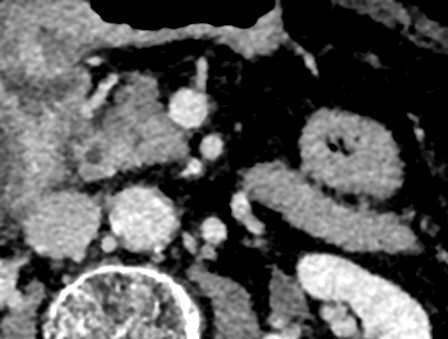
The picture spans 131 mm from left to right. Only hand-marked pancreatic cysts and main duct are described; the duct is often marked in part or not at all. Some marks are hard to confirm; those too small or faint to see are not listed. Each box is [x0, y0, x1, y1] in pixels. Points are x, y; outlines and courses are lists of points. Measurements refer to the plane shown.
Abdominal CT, portal venous phase, axial image, abdominal window (level 50, width 250 HU).
FINDINGS: This slice does not pass through a cyst. The main duct crosses this plane, about 3 mm in caliber. Position of the main duct: (138, 140).
IMPRESSION: Main duct up to about 3 mm wide where seen.